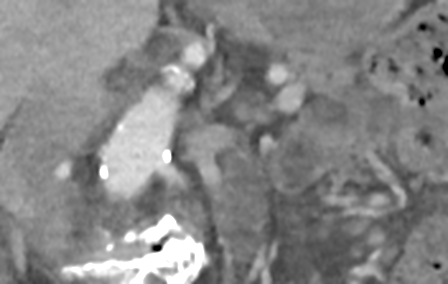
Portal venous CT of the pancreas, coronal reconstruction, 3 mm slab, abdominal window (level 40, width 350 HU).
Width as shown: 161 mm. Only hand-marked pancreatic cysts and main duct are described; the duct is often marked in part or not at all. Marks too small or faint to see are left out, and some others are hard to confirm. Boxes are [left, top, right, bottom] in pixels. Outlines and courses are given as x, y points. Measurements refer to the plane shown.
Description: This plane does not pass through a cyst. The main duct crosses this plane, about 3 mm in caliber. Main duct at (328, 75).
IMPRESSION: Main duct up to about 3 mm wide where seen.